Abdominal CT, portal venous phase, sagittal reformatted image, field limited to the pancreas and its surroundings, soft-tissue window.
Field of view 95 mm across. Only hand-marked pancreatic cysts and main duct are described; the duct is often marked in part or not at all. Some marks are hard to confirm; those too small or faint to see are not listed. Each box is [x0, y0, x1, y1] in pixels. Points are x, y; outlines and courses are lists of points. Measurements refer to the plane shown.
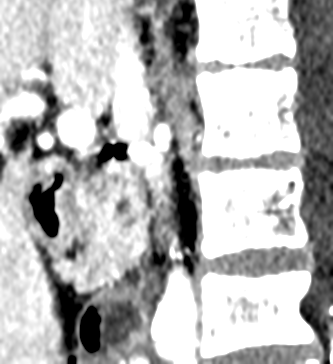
This plane shows a cystic lesion in the pancreas, about 7 by 4 mm. Cyst: [65, 238, 84, 261].